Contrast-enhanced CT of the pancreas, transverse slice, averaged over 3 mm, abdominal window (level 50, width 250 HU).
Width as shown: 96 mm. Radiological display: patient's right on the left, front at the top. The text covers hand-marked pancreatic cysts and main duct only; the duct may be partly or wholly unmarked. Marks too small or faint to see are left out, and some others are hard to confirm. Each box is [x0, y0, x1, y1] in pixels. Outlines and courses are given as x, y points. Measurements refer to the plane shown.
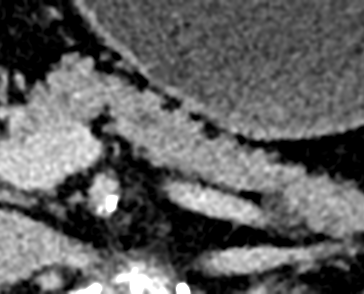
Findings: This slice shows a cystic lesion in the pancreas, about 7 x 4 mm. The main pancreatic duct is cut across, about 2 mm in diameter. Cyst: [135, 111, 158, 125]. Position of the main duct: (63, 98).
Summary: Pancreatic cystic lesion. Main duct up to about 2 mm wide where seen.